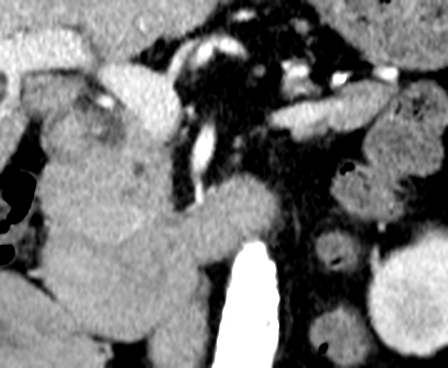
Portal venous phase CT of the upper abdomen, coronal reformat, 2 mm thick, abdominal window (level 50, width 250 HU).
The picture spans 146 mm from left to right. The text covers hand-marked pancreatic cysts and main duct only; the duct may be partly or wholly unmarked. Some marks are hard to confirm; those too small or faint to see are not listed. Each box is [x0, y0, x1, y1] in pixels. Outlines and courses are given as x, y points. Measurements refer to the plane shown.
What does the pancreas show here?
No pancreatic cyst is seen on this plane. The main pancreatic duct is cut across, about 4 mm in diameter. Main duct: (139, 169).